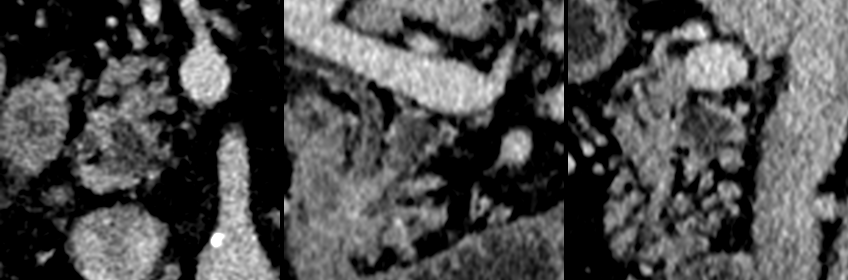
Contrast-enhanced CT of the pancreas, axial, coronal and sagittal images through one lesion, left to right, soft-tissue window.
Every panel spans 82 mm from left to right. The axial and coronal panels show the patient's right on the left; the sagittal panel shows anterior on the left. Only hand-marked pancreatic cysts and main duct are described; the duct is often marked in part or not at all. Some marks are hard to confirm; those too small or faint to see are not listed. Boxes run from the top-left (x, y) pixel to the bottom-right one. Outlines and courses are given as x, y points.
The three planes cross in a pancreatic cyst. Here it spans about 11 mm from side to side, 15 mm from front to back and 12 mm from top to bottom. Volume: about 0.89 mL. Its attenuation is about 15 HU. Cyst on the axial panel at (110, 120) to (145, 171). Cyst on the coronal panel: (397, 122) to (430, 160). Cyst on the sagittal panel at (680, 109) to (729, 150).